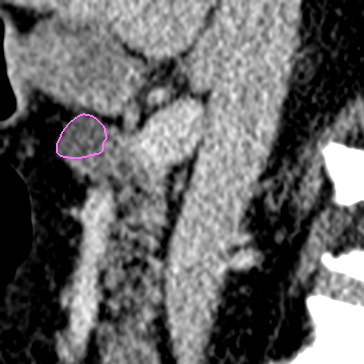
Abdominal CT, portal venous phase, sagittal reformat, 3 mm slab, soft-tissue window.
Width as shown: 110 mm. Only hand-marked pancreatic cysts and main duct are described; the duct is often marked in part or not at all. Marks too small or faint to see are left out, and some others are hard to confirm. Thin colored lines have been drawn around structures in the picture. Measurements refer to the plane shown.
On this image: The structure outlined in pink is a cystic lesion of the pancreas. This plane shows a cyst in the pancreas, about 16 by 12 mm. It measures about 15 HU.
Impression: Pancreatic cyst, up to 16 mm.